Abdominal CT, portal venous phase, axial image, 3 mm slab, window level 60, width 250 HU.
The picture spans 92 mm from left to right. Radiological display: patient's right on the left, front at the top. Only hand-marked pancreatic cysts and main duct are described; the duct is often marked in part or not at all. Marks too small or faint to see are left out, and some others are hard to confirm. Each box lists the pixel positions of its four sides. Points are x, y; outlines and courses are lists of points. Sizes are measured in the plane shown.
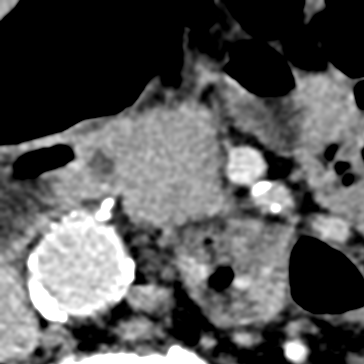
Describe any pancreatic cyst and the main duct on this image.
Pancreatic cyst, about 8 x 6 mm in this plane. Cyst: left=89, top=149, right=113, bottom=179.